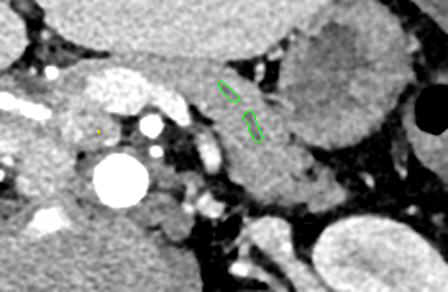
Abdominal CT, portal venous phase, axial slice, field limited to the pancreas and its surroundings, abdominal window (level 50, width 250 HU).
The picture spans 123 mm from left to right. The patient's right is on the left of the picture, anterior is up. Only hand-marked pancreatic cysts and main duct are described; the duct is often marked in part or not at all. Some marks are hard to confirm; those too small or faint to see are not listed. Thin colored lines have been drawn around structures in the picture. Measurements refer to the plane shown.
Findings: The green outline marks the main pancreatic duct. The main pancreatic duct meets this plane in two places, about 3 mm wide.
Conclusion: Main duct up to about 3 mm wide where seen.